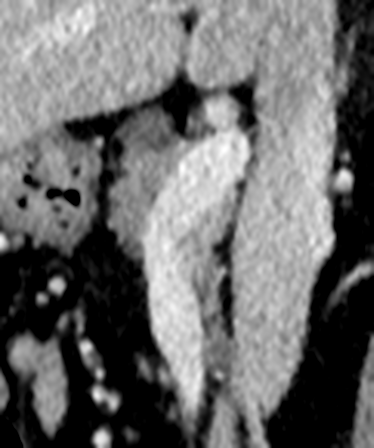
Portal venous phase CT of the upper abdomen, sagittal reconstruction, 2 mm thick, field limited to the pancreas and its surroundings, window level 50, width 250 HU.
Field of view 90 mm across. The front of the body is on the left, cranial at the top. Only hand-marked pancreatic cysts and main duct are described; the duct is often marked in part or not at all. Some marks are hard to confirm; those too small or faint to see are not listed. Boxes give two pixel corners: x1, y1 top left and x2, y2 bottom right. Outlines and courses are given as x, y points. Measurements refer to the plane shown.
FINDINGS: There is a pancreatic cystic lesion, measuring about 1.3 x 1.0 cm on this plane. It measures about 25 HU. Position of the cyst: x1=120 y1=105 x2=171 y2=152.
IMPRESSION: Pancreatic cystic lesion.